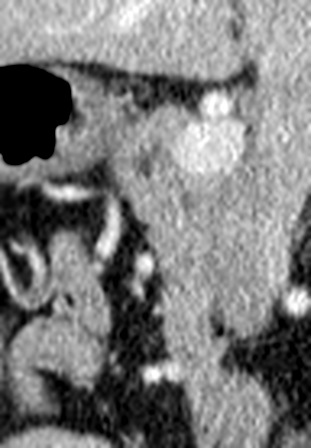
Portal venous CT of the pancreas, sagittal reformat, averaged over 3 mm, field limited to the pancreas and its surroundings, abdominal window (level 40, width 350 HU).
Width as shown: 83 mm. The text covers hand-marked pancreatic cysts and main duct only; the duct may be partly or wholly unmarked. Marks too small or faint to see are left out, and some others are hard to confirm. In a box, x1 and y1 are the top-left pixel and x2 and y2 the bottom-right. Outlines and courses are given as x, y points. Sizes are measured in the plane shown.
This plane shows two cysts in the pancreas. They are listed from left to right on the picture. The first measures about 9 x 5 mm. The second is about 5 mm. First cyst: x1=135 y1=146 x2=157 y2=178. Second cyst: x1=180 y1=190 x2=194 y2=207.